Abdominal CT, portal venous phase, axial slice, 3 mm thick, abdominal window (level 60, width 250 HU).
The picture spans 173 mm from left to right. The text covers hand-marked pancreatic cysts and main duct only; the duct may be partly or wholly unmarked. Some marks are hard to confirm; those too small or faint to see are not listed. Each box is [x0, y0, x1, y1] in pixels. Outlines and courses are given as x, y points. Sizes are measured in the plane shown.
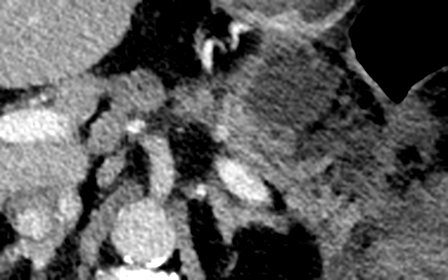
Description: No pancreatic cyst is seen on this slice. A 20 mm stretch of the main pancreatic duct lies in the plane, about 3 mm in diameter. The main duct runs through 254,145 269,161 281,171.
Summary: Main pancreatic duct up to about 3 mm in this view.